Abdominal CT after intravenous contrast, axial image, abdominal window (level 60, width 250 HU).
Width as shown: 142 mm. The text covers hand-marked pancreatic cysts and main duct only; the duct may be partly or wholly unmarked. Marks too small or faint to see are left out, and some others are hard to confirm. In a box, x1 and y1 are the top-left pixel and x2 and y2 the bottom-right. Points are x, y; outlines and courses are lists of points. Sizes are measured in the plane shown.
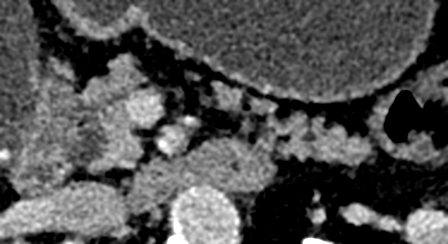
The main duct crosses this plane, about 3 mm wide. Position of the main duct: (115, 97).